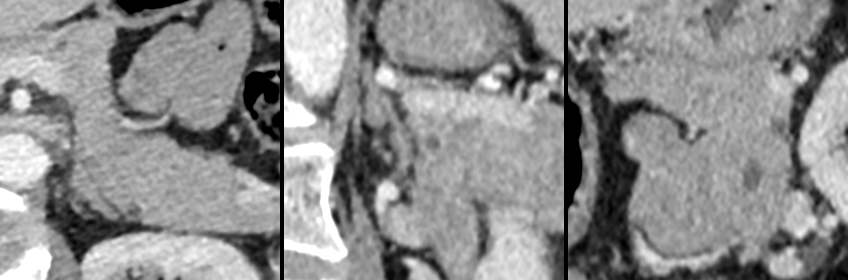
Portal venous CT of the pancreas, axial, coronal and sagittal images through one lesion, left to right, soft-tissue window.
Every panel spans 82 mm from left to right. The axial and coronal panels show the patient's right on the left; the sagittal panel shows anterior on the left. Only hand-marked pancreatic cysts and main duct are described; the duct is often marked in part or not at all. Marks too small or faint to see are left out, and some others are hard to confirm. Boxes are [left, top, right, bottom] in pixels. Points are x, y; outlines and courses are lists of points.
All three panels show a cyst in the pancreas. Dimensions on these planes: 4 (transverse) x 4 (AP) x 6 (craniocaudal) mm. The panels also cut one other cyst. The main pancreatic duct is visible on the axial and sagittal panels, about 3 mm in diameter. Cyst on the axial panel at (134, 210). Position of the cyst on the coronal panel: [427, 134, 438, 150]. Cyst on the sagittal panel: [771, 116, 785, 134].